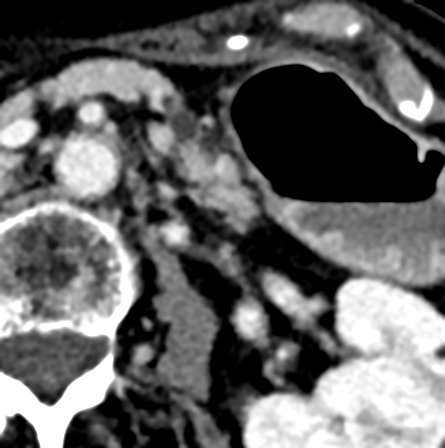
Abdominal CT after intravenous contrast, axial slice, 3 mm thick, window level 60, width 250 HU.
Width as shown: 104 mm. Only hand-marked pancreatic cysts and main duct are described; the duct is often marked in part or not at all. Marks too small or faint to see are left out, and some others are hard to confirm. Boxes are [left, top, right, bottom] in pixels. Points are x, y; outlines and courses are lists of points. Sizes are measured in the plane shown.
{"cysts": "A cystic lesion is seen in the pancreas; it measures about 11 by 6 mm here.", "position": "Outline of the cyst: 167,99 173,111 185,112 194,120 195,131 190,138 182,141 175,136 165,114 164,101.", "impression": "Pancreatic cystic lesion."}